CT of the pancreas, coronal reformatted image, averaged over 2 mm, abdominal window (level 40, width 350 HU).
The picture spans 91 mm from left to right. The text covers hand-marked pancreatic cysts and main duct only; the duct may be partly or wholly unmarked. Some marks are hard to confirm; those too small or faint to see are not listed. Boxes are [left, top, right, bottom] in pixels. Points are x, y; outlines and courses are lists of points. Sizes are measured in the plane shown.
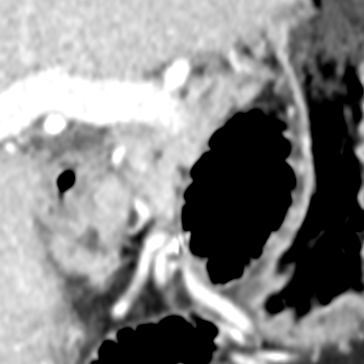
FINDINGS: A cyst is seen in the pancreas; it measures about 7 by 6 mm here. The main duct is cut in two separate segments on this plane, about 2 mm in caliber. Cyst at [73, 227, 98, 252]. First duct segment at (158, 153). Position of the second duct segment: (206, 95).
Summary: Cyst in the pancreas. Main pancreatic duct up to about 2 mm in this view.